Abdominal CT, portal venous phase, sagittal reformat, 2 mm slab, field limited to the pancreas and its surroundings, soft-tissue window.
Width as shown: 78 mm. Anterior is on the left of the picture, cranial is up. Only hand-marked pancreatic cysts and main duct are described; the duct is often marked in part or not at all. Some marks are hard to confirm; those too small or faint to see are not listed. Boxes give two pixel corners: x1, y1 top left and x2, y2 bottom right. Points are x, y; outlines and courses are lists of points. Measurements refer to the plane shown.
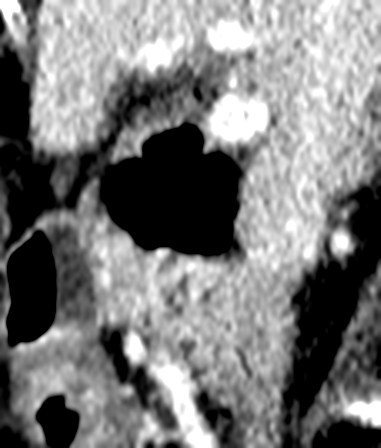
FINDINGS: A cystic lesion is seen in the pancreas; it measures about 8 x 5 mm here. Cyst: x1=161 y1=281 x2=187 y2=317.
IMPRESSION: Cystic lesion in the pancreas.